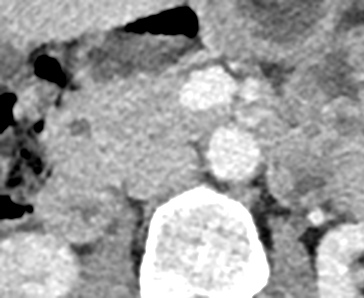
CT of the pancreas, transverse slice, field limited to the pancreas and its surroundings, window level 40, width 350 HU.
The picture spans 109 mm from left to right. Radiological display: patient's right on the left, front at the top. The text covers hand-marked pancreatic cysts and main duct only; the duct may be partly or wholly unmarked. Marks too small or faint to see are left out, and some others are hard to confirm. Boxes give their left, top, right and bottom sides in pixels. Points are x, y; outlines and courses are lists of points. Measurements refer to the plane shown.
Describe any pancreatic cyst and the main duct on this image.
This slice shows a cyst in the pancreas, about 8 x 6 mm. Position of the cyst: left=67, top=118, right=90, bottom=136.